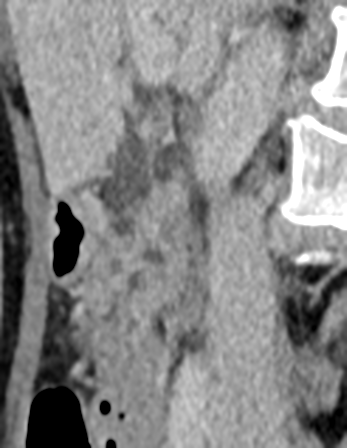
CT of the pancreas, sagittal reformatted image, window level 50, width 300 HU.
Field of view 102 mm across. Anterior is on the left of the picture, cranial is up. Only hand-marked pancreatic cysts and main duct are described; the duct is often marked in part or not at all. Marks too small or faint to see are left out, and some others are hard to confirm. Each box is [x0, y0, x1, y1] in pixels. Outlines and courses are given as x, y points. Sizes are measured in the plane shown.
FINDINGS: Pancreatic cystic lesion, about 3.2 x 1.7 cm in this plane. The edge of the cyst runs through 132,133 136,134 150,161 156,150 170,146 182,147 186,156 181,164 163,179 155,177 154,168 150,162 146,166 149,178 148,195 125,210 125,215 131,223 122,235 112,226 111,217 99,198 99,192 103,178 111,169 110,158.
Conclusion: Cystic lesion in the pancreas.